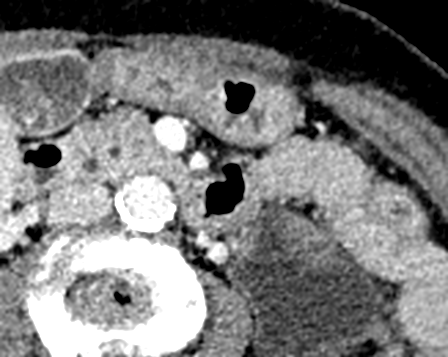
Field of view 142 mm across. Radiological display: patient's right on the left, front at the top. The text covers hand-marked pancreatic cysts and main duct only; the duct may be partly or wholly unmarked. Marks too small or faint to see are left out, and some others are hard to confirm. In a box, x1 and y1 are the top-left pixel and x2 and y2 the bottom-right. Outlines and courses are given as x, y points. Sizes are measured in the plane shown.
CT of the pancreas, transverse slice, averaged over 3 mm, field limited to the pancreas and its surroundings, window level 50, width 250 HU.
FINDINGS: This slice does not pass through a cyst. The main pancreatic duct is cut across, about 4 mm in diameter. Position of the main duct: (115, 151).
IMPRESSION: Main duct up to about 4 mm wide where seen.